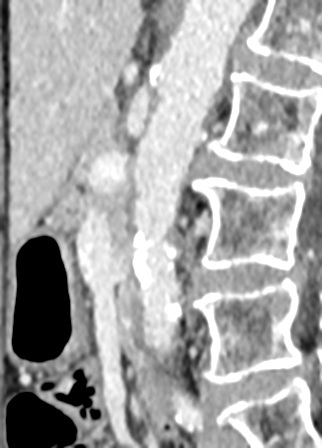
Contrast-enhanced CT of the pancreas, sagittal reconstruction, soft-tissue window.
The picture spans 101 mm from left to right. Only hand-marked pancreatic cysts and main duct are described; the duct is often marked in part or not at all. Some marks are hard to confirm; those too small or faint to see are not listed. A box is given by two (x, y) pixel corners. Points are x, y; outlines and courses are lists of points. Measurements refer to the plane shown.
{"cysts": "This plane does not pass through a cyst.", "main duct": "The main pancreatic duct is cut across, about 3 mm wide.", "position": "Main duct at (80, 186).", "impression": "Main duct up to about 3 mm wide where seen."}